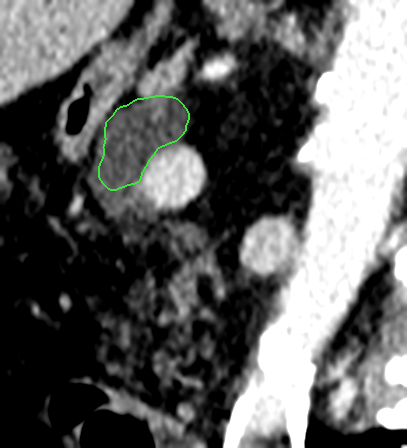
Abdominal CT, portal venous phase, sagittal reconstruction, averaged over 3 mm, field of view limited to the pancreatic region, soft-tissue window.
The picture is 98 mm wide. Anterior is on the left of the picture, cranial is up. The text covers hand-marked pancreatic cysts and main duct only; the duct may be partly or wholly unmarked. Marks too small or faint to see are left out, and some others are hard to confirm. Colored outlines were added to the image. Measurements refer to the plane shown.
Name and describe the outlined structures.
The green outline marks a pancreatic cyst. Pancreatic cyst, about 27 x 14 mm in this plane. It measures about 5 HU.